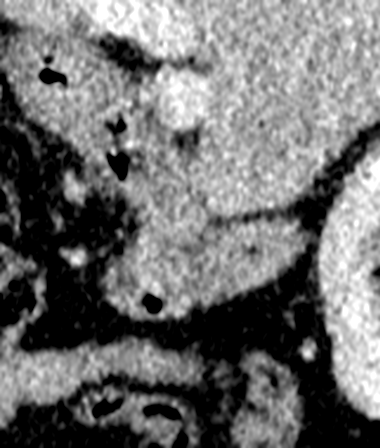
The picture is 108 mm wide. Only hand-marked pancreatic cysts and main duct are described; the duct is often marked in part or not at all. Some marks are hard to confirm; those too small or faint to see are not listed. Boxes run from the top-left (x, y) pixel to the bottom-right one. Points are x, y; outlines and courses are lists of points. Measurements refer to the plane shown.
Portal venous CT of the pancreas, sagittal reformat, averaged over 2 mm, window level 50, width 250 HU.
On this image: A cyst is seen in the pancreas; it measures about 8 by 4 mm here. Cyst at (116, 269) to (135, 291).
Summary: Cyst in the pancreas.